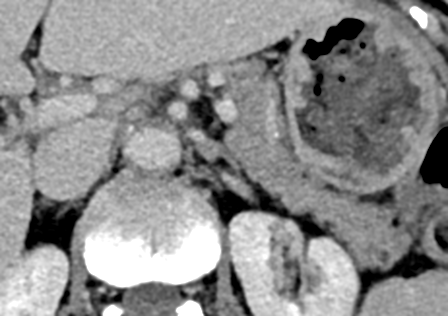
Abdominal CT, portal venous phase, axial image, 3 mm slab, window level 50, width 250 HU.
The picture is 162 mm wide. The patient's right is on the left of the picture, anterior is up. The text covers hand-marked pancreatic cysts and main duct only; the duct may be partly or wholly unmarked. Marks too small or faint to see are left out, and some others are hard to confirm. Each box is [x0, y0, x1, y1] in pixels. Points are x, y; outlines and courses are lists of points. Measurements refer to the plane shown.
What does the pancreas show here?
A cystic lesion is seen in the pancreas; it measures about 5 mm here. Position of the cyst: (383, 256).